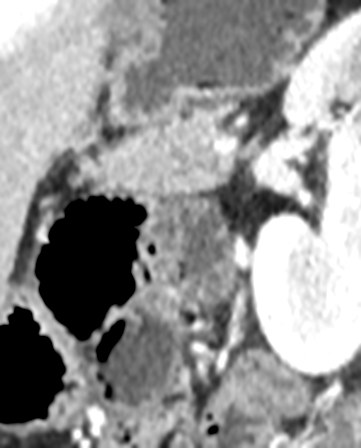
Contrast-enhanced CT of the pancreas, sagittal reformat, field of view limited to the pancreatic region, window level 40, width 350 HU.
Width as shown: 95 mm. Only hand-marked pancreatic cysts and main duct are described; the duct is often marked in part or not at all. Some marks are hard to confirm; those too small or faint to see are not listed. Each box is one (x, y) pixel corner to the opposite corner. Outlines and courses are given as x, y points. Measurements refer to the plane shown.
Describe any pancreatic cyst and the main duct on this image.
The main pancreatic duct is cut across, about 3 mm in caliber. Main duct at (177, 154).